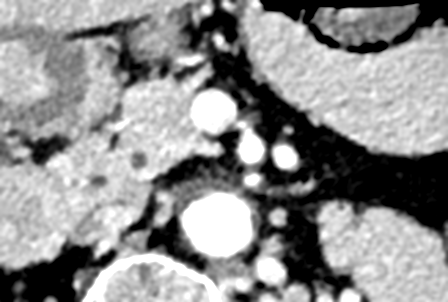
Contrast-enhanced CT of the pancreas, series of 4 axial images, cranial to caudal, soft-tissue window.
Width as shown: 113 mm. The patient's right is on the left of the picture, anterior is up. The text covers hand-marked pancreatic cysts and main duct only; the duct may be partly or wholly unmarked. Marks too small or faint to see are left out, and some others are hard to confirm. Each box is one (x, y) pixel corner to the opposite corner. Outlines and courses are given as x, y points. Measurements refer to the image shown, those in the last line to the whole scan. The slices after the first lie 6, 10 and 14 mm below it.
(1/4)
This slice does not pass through a cyst. The main pancreatic duct is cut across, about 3 mm in caliber. Main duct: (137, 160).
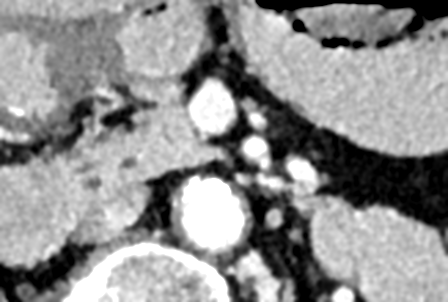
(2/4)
The main duct crosses this plane, about 3 mm wide. Main duct: (128, 162).
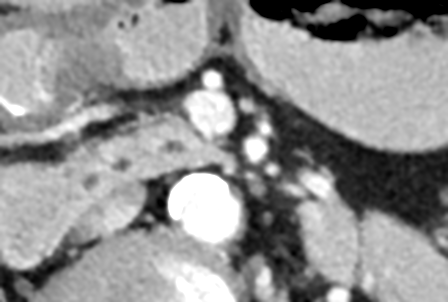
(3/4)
This slice shows a cystic lesion in the pancreas, about 6 by 4 mm. The main duct crosses this plane, about 3 mm in caliber. Cyst at (162, 140) to (184, 154). Main duct: (121, 165).
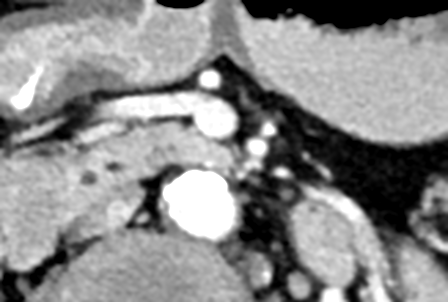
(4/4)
The main pancreatic duct is cut across, about 4 mm in caliber. Position of the main duct: (113, 166).
Conclusion: Largest pancreatic cystic lesion up to 8 mm. Main pancreatic duct up to about 4 mm.